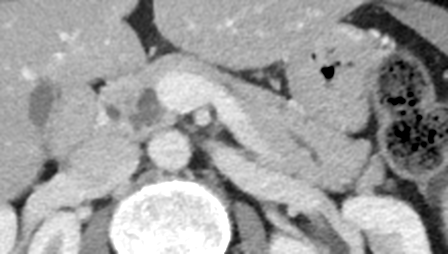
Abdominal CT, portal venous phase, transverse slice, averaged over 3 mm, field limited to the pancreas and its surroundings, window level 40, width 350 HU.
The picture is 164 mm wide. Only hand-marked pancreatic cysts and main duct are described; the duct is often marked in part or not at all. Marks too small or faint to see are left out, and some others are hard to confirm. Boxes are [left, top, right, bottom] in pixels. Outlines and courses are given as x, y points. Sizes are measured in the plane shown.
{"cysts": "This slice shows a cyst in the pancreas, about 1.7 x 1.1 cm.", "measurements": "Its attenuation is about 40 HU; the surrounding tissue measures about 105 HU.", "main duct": "The main pancreatic duct meets this plane in two places, about 3 mm wide.", "position": "Outline of the cyst: 146,88 151,88 155,92 157,98 165,109 165,113 162,120 158,123 145,126 139,130 135,130 131,125 129,117 136,110 136,103 140,95. First duct segment at (227, 85). The second duct segment runs through 296,138 317,161.", "impression": "Cyst in the pancreas. Main pancreatic duct up to about 3 mm in this view."}